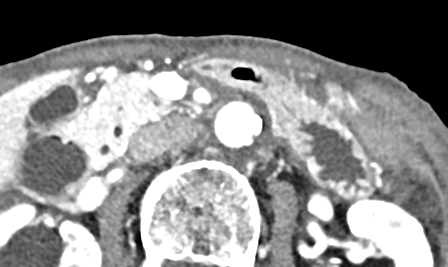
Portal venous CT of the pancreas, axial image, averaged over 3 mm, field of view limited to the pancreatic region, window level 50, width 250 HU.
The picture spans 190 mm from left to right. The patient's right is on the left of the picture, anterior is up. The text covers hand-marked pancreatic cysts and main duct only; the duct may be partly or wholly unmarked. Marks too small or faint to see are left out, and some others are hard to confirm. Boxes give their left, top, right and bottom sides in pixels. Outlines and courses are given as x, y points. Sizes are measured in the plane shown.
Description: This slice does not pass through a cyst. The main pancreatic duct is cut across, about 3 mm in diameter. Position of the main duct: (118, 129).
Impression: Main duct up to about 3 mm wide where seen.